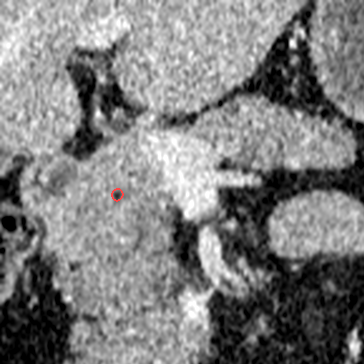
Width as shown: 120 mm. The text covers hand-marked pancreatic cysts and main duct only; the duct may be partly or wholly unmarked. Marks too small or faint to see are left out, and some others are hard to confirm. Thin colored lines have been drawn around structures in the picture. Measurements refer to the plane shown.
Portal venous phase CT of the upper abdomen, coronal reformat, field of view limited to the pancreatic region, soft-tissue window.
{"outlines": "The red outline marks a pancreatic cyst.", "cysts": "Pancreatic cystic lesion, about 4 mm in this plane.", "impression": "Pancreatic cystic lesion."}